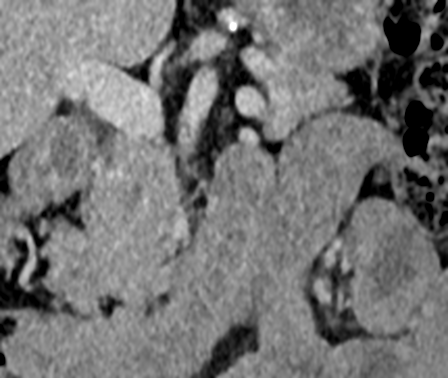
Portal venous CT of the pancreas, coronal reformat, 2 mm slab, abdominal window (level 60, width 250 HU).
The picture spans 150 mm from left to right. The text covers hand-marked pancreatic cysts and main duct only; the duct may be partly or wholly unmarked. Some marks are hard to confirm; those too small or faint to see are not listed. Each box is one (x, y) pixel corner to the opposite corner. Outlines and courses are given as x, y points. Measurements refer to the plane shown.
FINDINGS: The main duct crosses this plane, about 3 mm in caliber. Main duct at (137, 189).
Conclusion: Main duct up to about 3 mm wide where seen.